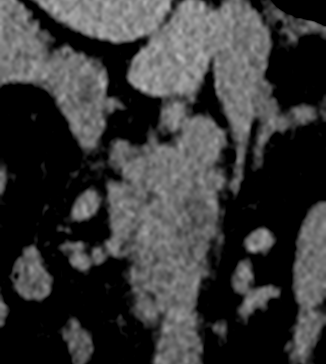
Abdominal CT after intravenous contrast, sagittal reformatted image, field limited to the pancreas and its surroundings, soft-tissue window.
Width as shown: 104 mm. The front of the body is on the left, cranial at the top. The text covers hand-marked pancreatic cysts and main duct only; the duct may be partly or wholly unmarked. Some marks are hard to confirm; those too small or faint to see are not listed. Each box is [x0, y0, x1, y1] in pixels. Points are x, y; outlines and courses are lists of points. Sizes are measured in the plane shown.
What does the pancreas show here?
A cystic lesion is seen in the pancreas; it measures about 6 x 4 mm here. Position of the cyst: [145, 188, 157, 204].